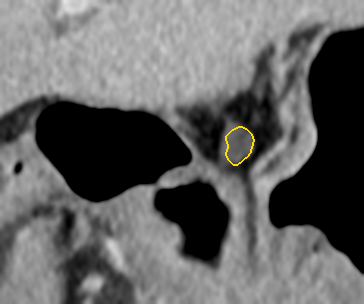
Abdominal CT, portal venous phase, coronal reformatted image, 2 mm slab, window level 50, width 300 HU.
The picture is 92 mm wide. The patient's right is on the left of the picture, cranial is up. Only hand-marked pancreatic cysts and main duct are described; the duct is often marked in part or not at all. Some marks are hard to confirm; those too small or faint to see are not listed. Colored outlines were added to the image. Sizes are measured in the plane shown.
The yellow outline marks a pancreatic cyst. There is a pancreatic cyst, measuring about 9 by 6 mm on this plane. It measures about 5 HU.